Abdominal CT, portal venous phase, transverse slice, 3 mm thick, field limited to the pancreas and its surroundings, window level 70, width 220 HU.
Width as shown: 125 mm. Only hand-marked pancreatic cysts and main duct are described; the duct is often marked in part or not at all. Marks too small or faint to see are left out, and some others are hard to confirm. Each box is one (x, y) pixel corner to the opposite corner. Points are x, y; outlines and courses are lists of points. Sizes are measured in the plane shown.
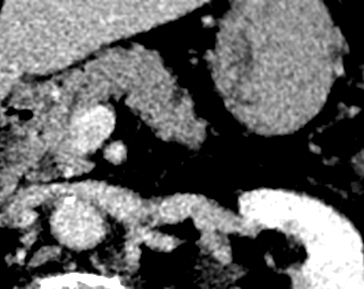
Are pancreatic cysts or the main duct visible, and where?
This slice shows a cyst in the pancreas, about 6 by 4 mm. The main pancreatic duct meets this plane in two places, about 3 mm in caliber. Cyst: (170, 89) to (183, 104). The first duct segment runs through 71,108 77,94. Second duct segment: (84, 86).